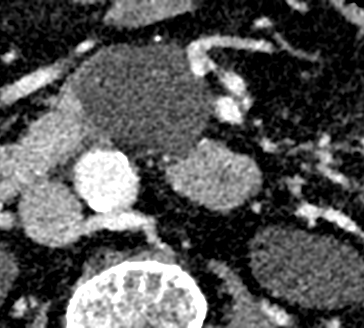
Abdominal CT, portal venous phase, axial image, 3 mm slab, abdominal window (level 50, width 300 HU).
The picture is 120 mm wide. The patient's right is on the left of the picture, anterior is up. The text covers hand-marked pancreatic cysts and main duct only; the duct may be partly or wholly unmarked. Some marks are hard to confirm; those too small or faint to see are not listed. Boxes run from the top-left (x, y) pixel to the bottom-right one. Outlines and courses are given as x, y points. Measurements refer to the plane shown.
On this image: There is a pancreatic cyst, measuring about 48 by 36 mm on this slice. It measures about 5 HU. Outline of the cyst: 150,42 173,43 181,47 186,54 190,71 195,76 207,81 214,97 212,114 201,131 195,146 181,156 174,156 147,147 123,149 112,145 90,126 83,107 73,91 72,83 77,74 100,51 118,44 140,47.
Summary: Pancreatic cyst, up to 48 mm.